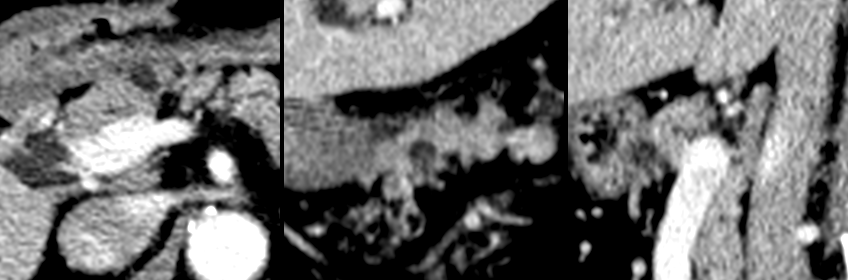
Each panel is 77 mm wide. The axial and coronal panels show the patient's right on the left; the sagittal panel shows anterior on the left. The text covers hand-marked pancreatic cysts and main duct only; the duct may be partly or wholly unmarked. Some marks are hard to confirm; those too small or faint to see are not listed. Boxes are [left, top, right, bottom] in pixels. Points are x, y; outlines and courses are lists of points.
Contrast-enhanced CT of the pancreas, axial, coronal and sagittal images through one lesion, left to right, abdominal window (level 70, width 220 HU).
Description: Pancreatic cyst, seen in three planes. Here it spans about 7 mm from side to side, 7 mm from front to back and 7 mm from top to bottom. One further cyst is also in view. Cyst on the axial panel: [131, 65, 155, 89]. Cyst on the coronal panel at [410, 140, 435, 162]. Position of the cyst on the sagittal panel: [633, 140, 657, 165].
Summary: 7 mm cyst in the pancreas.